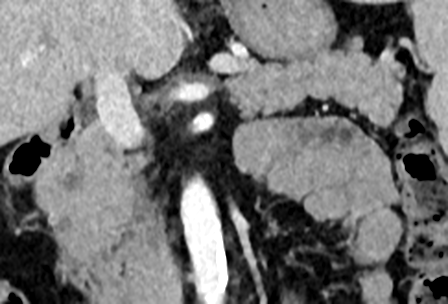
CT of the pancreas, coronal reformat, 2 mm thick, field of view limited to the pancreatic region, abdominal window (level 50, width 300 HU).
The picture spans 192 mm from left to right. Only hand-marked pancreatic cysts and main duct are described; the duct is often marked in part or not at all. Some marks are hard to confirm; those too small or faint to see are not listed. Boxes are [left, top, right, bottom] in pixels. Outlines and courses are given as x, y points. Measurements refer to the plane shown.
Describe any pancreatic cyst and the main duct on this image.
Pancreatic cystic lesion, about 13 by 10 mm in this plane. Its attenuation is about 45 HU. The main pancreatic duct meets this plane in two places, about 3 mm in caliber. Cyst at [58, 168, 84, 194]. First duct segment at (108, 149). Position of the second duct segment: (265, 93).